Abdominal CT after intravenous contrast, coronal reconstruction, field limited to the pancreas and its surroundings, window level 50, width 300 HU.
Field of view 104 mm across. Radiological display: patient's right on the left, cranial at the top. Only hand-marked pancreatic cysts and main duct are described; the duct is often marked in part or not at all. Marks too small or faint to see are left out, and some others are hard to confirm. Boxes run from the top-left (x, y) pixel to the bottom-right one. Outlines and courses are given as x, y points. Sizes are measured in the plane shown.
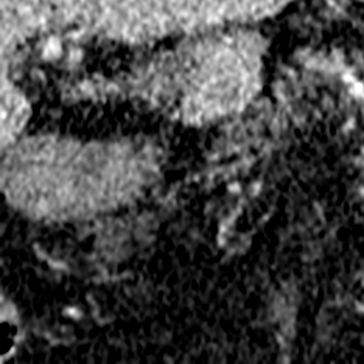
- Cysts: Pancreatic cystic lesion, about 13 by 7 mm in this plane.
- Position: Outline of the cyst: 96,226 113,227 124,231 126,237 123,246 120,249 95,247 93,238 82,232 82,228.
- Impression: Pancreatic cystic lesion.